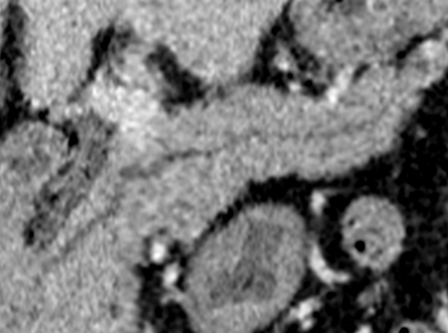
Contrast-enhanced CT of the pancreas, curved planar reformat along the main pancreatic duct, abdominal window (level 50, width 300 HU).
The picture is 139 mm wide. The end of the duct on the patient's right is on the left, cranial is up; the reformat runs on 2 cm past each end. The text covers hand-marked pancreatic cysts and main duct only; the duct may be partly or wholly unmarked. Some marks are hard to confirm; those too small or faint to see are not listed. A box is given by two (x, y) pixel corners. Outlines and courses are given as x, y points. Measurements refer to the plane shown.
On this image: The main pancreatic duct can be followed for about 60 mm in one stretch, and four shorter segments are also cut; it is 2 to 4 mm in caliber. Course of the first duct segment: (64, 251) (91, 226) (116, 197) (140, 170) (176, 157) (212, 152). Position of the second duct segment: (233, 142). The third duct segment runs through (249, 133) (264, 138). Fourth duct segment: (280, 136). The fifth duct segment runs through (308, 135) (345, 130) (368, 123).
Summary: Main pancreatic duct up to about 4 mm in this view.